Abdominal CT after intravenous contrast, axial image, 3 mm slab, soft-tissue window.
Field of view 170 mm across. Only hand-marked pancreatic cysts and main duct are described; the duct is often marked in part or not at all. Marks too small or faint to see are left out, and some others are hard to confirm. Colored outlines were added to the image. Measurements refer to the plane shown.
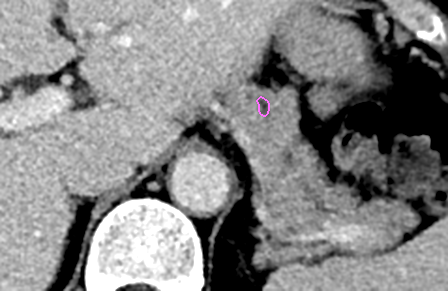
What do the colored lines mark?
The structure outlined in pink is the main pancreatic duct. No pancreatic cyst is seen on this slice. The main pancreatic duct is cut across, about 4 mm wide.